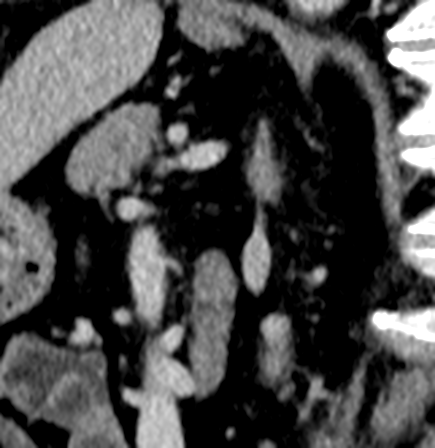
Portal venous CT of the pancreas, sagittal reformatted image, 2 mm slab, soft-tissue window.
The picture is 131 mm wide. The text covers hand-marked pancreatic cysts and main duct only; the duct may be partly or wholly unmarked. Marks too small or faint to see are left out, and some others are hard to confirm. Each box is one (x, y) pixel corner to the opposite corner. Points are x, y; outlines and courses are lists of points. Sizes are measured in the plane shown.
Findings: The main pancreatic duct is cut across, about 2 mm wide. Position of the main duct: (117, 148).
Conclusion: Main duct up to about 2 mm wide where seen.